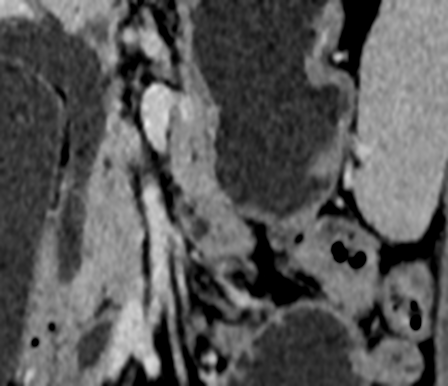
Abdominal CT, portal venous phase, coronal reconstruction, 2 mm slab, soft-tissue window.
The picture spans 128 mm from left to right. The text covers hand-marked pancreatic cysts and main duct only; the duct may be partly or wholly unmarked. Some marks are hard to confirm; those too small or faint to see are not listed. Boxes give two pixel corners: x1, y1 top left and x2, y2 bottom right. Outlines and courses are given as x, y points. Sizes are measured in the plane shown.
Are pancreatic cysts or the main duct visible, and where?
The main duct is cut in two separate segments on this plane, about 2 mm in caliber. First duct segment: (107, 163). Second duct segment at (194, 156).